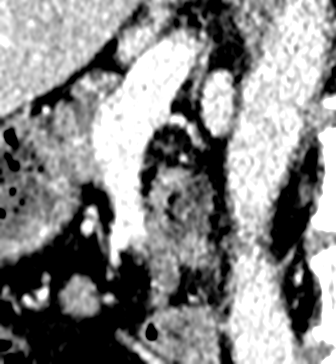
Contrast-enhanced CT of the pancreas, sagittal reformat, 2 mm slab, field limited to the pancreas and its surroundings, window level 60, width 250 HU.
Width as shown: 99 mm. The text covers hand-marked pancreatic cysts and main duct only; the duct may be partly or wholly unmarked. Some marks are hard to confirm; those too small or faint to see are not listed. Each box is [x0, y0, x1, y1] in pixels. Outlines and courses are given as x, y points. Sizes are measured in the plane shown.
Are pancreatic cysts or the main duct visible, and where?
A cystic lesion is seen in the pancreas; it measures about 9 x 5 mm here. Cyst: [177, 188, 205, 205].